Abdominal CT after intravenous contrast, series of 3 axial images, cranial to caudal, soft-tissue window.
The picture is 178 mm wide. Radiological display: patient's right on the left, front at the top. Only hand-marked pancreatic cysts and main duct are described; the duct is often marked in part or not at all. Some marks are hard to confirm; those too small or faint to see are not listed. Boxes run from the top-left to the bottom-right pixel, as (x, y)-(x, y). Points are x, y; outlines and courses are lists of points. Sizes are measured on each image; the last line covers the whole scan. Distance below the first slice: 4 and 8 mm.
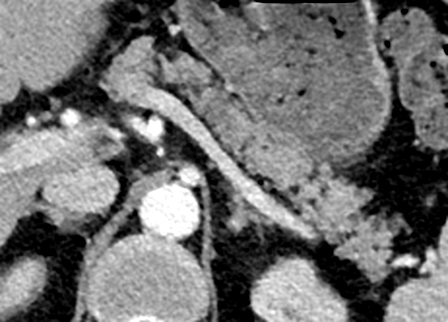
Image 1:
A cyst is seen in the pancreas; it measures about 5 mm here. Cyst: (387, 219)-(396, 230).
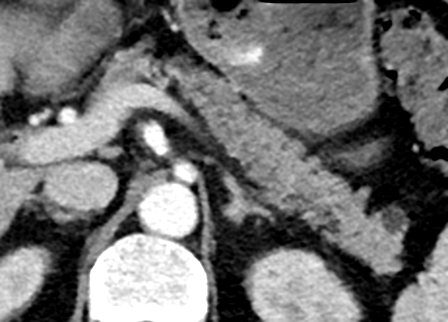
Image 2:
A cyst is seen in the pancreas; it measures about 10 x 8 mm here. Cyst at (381, 209)-(403, 233).
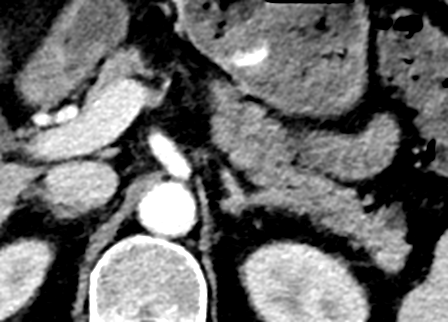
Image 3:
This slice shows a cyst in the pancreas, about 7 by 4 mm. Cyst at (385, 212)-(397, 227).
Conclusion: Largest pancreatic cyst up to 12 mm.